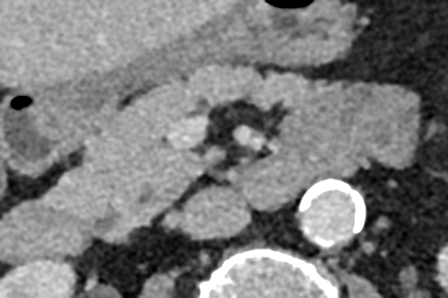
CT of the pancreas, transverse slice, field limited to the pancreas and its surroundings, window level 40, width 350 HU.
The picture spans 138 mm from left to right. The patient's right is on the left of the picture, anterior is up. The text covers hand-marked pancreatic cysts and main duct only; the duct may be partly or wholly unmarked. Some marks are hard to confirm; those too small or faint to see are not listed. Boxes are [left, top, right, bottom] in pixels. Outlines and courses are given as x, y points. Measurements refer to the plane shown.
Findings: This slice does not pass through a cyst. The main pancreatic duct is cut across, about 3 mm wide. Position of the main duct: (143, 199).
Summary: Main duct up to about 3 mm wide where seen.